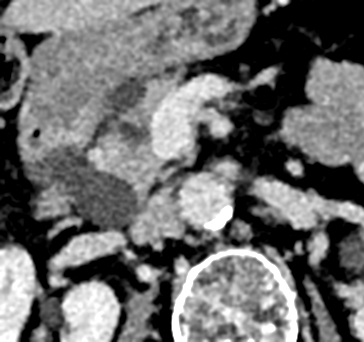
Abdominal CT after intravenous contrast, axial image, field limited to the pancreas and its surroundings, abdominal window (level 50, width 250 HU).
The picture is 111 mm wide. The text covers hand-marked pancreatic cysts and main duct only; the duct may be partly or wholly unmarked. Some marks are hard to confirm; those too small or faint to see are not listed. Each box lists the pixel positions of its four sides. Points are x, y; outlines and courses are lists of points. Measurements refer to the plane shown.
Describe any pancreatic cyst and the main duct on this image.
There is a pancreatic cystic lesion, measuring about 15 by 9 mm on this slice. Its attenuation is about 5 HU. The main pancreatic duct is cut across, about 7 mm in caliber. The edge of the cyst runs through (127, 77) (137, 78) (145, 83) (146, 88) (143, 96) (135, 105) (125, 111) (113, 112) (107, 109) (102, 103) (102, 95). Main duct: (136, 133).